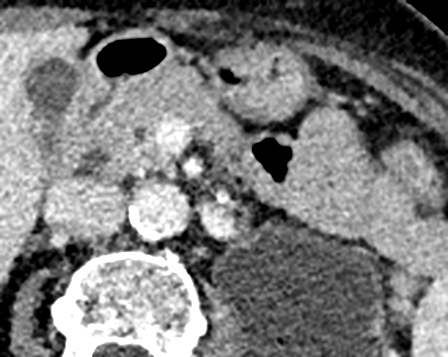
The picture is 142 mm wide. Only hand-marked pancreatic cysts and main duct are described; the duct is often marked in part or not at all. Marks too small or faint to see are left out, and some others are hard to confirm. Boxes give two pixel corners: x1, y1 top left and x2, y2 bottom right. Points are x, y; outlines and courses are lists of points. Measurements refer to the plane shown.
Abdominal CT, portal venous phase, transverse slice, field of view limited to the pancreatic region, abdominal window (level 50, width 300 HU).
No pancreatic cyst is seen on this slice. The main duct crosses this plane, about 4 mm wide. Position of the main duct: (140, 133).